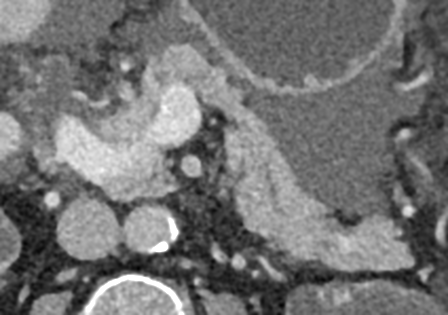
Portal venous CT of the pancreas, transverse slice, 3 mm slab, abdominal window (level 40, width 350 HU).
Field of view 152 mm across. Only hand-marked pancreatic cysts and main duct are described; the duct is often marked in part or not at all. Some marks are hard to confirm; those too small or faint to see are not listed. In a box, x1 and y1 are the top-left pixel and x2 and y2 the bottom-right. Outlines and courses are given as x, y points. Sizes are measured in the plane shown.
On this image: This slice does not pass through a cyst. The main pancreatic duct meets this plane in two places, about 3 mm in diameter. First duct segment: (159, 77). Course of the second duct segment: 268,174 274,196 281,211.
Conclusion: Main pancreatic duct up to about 3 mm in this view.